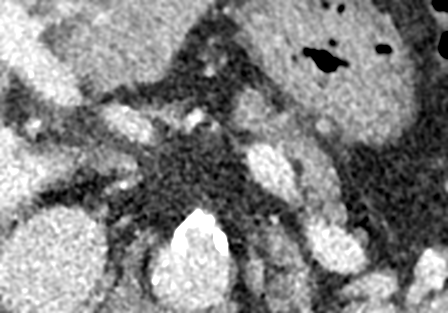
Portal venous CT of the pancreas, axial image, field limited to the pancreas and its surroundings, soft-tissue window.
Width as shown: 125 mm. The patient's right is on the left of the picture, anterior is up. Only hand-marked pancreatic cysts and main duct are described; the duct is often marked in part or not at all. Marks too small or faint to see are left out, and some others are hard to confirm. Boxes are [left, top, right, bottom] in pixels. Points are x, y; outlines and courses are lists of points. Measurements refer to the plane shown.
There is a pancreatic cyst, measuring about 8 by 6 mm on this slice. Cyst: [292, 114, 314, 136].